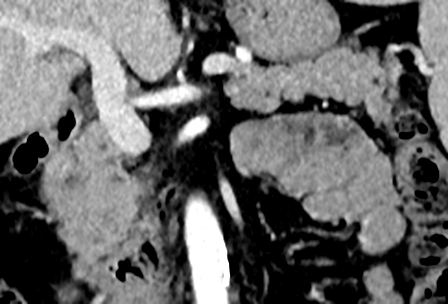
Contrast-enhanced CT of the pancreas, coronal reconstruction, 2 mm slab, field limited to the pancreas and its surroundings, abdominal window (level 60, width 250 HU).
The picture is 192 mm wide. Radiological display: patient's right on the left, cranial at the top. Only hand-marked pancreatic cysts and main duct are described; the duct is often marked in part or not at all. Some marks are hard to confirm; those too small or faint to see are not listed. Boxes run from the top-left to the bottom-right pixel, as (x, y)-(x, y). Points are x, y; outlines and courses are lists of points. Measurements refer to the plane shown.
{"cysts": "A cyst is seen in the pancreas; it measures about 10 by 6 mm here.", "measurements": "It measures about 45 HU, against about 85 HU in the tissue around it.", "main duct": "The main pancreatic duct is cut across, about 3 mm in diameter.", "position": "Cyst: (60, 171)-(79, 192). Main duct: (103, 146).", "impression": "Cyst in the pancreas. Main duct up to about 3 mm wide where seen."}